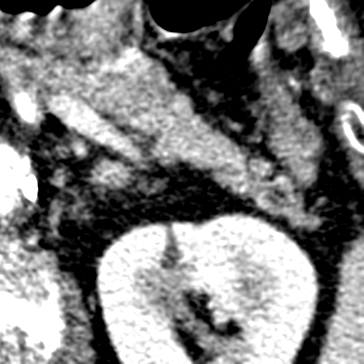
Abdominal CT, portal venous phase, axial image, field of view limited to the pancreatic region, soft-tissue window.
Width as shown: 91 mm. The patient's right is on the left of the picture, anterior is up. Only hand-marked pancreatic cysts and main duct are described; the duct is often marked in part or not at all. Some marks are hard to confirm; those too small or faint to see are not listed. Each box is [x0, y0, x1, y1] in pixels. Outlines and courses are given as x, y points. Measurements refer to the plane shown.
Two pancreatic cysts are seen on this slice. From left to right on the picture: The first is about 4 mm. The second is about 4 mm. The main pancreatic duct is cut across, about 2 mm in caliber. Position of the first cyst: (26, 74). Second cyst: (275, 195). Main duct: (141, 83).